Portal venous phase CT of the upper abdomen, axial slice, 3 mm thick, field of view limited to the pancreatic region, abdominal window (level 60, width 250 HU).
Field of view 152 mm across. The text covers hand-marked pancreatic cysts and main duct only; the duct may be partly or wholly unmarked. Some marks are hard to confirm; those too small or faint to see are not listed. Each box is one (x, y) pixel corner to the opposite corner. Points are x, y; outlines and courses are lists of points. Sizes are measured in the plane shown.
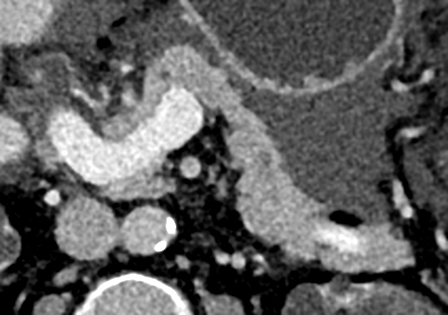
The main pancreatic duct meets this plane in two places, about 3 mm in caliber. Position of the first duct segment: (164, 75). Second duct segment at (266, 157).